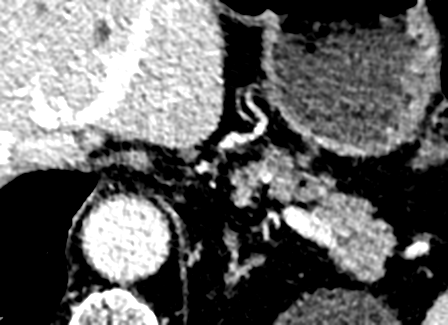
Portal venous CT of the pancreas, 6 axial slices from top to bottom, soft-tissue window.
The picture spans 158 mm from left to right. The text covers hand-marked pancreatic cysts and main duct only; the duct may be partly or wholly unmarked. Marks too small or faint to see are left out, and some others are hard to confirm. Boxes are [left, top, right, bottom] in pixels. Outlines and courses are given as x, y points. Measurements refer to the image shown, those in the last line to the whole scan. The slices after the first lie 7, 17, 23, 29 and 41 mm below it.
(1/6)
Pancreatic cystic lesion, about 5 mm in this plane. Cyst: (342, 241).
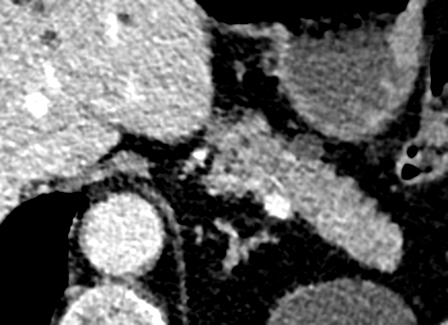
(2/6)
This slice shows a cystic lesion in the pancreas, about 1.2 x 1.0 cm. It measures about 5 HU. The main pancreatic duct is cut across, about 2 mm wide. Cyst: [291, 135, 322, 160]. Position of the main duct: (275, 164).
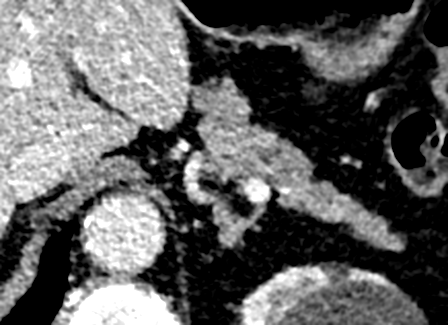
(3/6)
This slice does not pass through a cyst. The main duct is cut in two separate segments on this slice, about 3 mm in diameter. Position of the first duct segment: (228, 129). The second duct segment runs through 254,149 266,161.
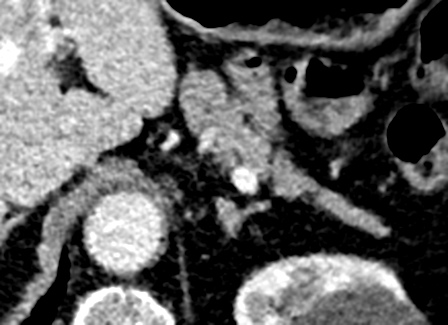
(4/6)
No pancreatic cyst is seen on this slice. The main duct crosses this plane, about 3 mm wide. Main duct at (207, 108).
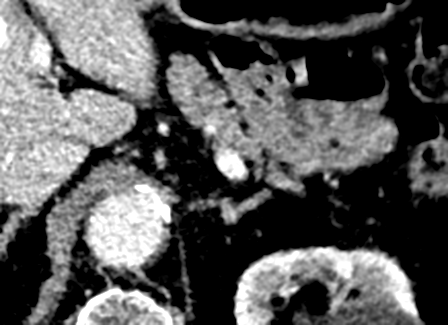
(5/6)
No pancreatic cyst is seen on this slice. The main duct crosses this plane, about 3 mm in diameter. Main duct: (196, 91).
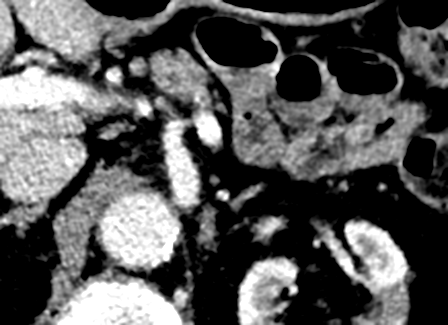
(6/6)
This slice does not pass through a cyst. The main duct crosses this plane, about 3 mm wide. Position of the main duct: (172, 77).
Summary: Two cystic lesions of the pancreas, the largest 16 mm. The main duct measures up to about 3 mm.